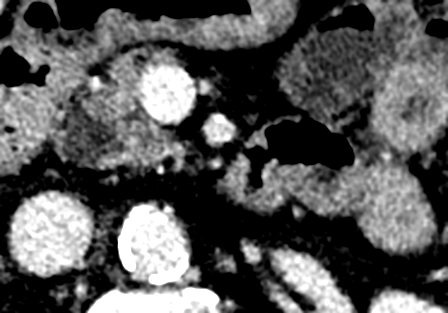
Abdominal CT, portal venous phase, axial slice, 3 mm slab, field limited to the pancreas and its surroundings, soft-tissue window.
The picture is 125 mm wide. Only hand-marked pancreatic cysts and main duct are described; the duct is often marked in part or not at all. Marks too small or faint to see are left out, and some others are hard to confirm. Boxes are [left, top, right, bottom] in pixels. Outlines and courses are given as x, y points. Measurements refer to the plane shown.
A single pancreatic lesion appears as two separate cystic areas that join on other planes. From left to right on the picture: The first is about 1.7 x 1.5 cm. The second is about 3 mm. The first measures about 15 HU. Position of the first part: [61, 109, 121, 165]. Position of the second part: (146, 137).